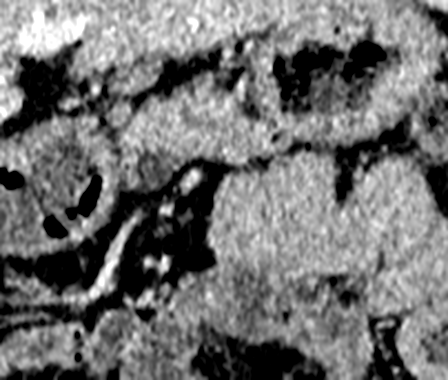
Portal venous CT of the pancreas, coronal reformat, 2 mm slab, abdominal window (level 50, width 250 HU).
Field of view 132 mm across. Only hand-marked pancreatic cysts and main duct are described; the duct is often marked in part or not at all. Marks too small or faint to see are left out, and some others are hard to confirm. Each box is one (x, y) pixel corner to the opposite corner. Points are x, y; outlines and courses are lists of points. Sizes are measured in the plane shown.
FINDINGS: This plane shows a cyst in the pancreas, about 1.4 x 1.1 cm. It measures about 10 HU. Outline of the cyst: 147,149 151,151 161,149 170,158 177,161 173,167 172,173 166,180 154,182 145,188 140,188 140,180 136,171 137,159 139,154.
Conclusion: Pancreatic cyst, up to 14 mm.